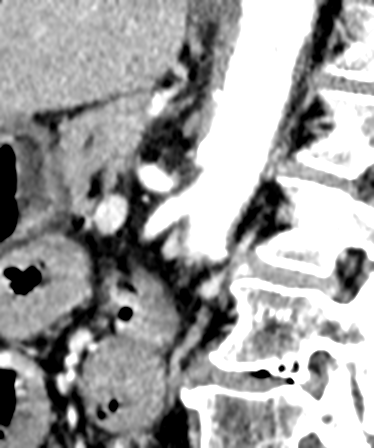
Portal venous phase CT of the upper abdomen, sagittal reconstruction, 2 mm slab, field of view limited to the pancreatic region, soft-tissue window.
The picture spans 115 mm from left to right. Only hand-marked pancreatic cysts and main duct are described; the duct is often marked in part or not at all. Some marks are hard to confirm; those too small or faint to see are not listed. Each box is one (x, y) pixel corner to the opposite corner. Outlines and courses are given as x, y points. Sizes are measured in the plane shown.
FINDINGS: This plane does not pass through a cyst. The main duct crosses this plane, about 3 mm in caliber. Main duct: (89, 141).
Conclusion: Main duct up to about 3 mm wide where seen.